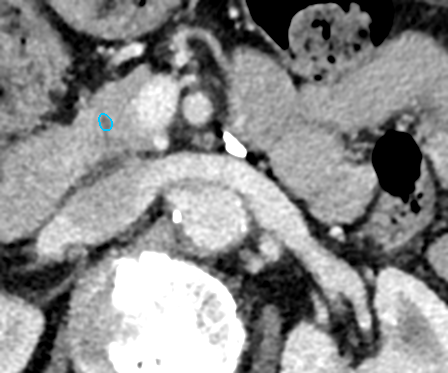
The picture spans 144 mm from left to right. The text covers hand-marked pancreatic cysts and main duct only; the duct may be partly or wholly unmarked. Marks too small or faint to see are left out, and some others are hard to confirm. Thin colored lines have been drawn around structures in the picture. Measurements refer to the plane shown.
Abdominal CT after intravenous contrast, axial slice, averaged over 3 mm, field of view limited to the pancreatic region, window level 50, width 300 HU.
The blue outline marks the main pancreatic duct. The main pancreatic duct is cut across, about 3 mm in caliber.